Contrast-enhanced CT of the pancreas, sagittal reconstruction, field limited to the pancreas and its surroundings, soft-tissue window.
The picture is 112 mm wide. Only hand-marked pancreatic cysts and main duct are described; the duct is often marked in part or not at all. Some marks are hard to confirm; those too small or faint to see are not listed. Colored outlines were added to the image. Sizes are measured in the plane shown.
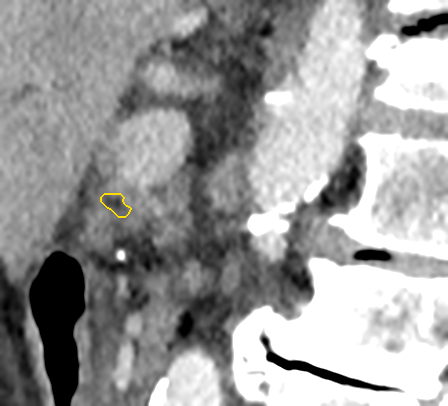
Description: The yellow outline marks the main pancreatic duct. This plane does not pass through a cyst. The main pancreatic duct is cut across, about 4 mm in diameter.
Conclusion: Main pancreatic duct up to about 4 mm in this view.